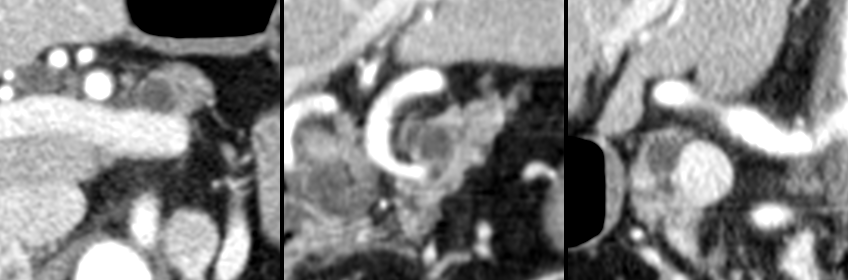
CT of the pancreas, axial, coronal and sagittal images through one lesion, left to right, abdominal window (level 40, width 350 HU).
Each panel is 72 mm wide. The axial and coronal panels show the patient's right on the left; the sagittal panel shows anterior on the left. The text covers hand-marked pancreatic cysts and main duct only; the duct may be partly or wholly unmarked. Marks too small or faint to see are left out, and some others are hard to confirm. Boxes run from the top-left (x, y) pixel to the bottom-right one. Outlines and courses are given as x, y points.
Pancreatic cystic lesion, seen in three planes. Dimensions on these planes: 12 (transverse) x 10 (AP) x 12 (craniocaudal) mm. It measures about 20 HU. The main pancreatic duct is visible on the coronal panel, about 2 mm in diameter. The edge of the cyst on the axial panel runs through 154,78 165,81 174,93 176,105 168,112 149,110 135,99 136,93 144,83 148,79. The edge of the cyst on the coronal panel runs through 414,121 450,123 453,125 453,148 444,163 432,166 422,156 417,144 408,133 408,126. The edge of the cyst on the sagittal panel runs through 660,135 678,136 686,142 680,150 673,169 664,178 657,178 652,173 646,158 650,144.